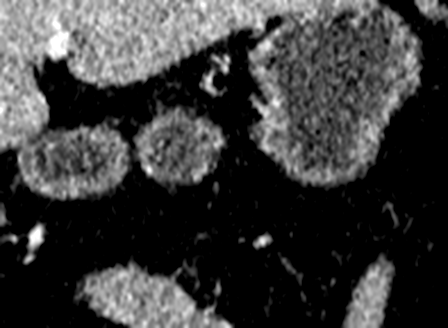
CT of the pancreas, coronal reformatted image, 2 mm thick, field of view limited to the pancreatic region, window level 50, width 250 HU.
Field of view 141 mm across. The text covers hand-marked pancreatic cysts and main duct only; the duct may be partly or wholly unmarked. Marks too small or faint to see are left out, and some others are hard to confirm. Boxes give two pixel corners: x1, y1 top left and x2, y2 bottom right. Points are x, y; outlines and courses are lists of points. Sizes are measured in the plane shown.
Findings: A cystic lesion is seen in the pancreas; it measures about 21 x 19 mm here. Outline of the cyst: 177,121 193,126 199,134 205,136 207,139 207,141 199,148 201,161 192,175 192,182 186,184 159,180 156,171 149,161 149,155 151,152 150,141 153,136 153,129 159,125 165,125.
Summary: Cystic lesion in the pancreas.